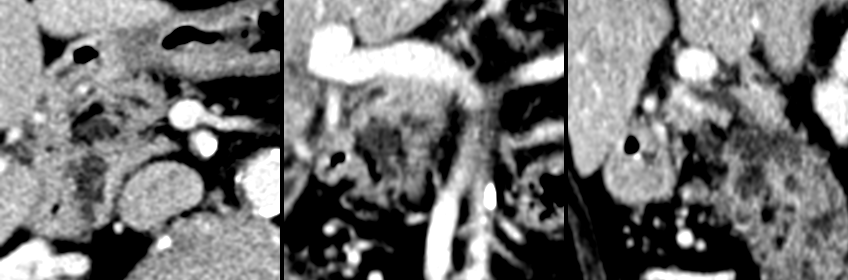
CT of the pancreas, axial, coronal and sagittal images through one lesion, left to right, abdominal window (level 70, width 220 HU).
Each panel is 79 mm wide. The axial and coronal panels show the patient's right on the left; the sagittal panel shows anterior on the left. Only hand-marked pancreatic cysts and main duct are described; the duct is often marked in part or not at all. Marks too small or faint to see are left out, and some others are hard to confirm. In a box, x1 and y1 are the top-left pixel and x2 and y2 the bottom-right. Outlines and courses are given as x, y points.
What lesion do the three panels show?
Pancreatic cystic lesion, seen in three planes. On these planes it measures about 10 mm transverse, 6 mm anteroposterior and 14 mm craniocaudal. The panels also cut one other cystic lesion. Position of the cyst on the axial panel: x1=77 y1=118 x2=113 y2=137. Cyst on the coronal panel at x1=361 y1=129 x2=397 y2=176. Cyst on the sagittal panel: x1=696 y1=134 x2=716 y2=169.